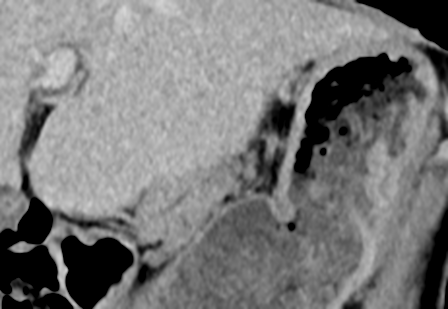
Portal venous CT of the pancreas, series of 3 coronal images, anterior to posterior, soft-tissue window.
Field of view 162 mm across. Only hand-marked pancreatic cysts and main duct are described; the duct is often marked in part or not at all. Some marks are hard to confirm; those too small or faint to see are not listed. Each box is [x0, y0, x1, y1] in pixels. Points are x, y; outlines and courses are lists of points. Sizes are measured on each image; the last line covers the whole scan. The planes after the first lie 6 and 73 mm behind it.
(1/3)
This plane does not pass through a cyst. A 6 mm stretch of the main pancreatic duct lies in the plane, about 2 mm in caliber. The main duct runs through 172,206 179,200.
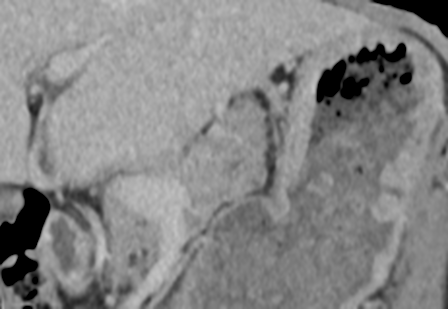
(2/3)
No pancreatic cyst is seen on this plane. The main pancreatic duct meets this plane in two places, about 2 mm wide. First duct segment: (142, 223). Second duct segment: (234, 165).
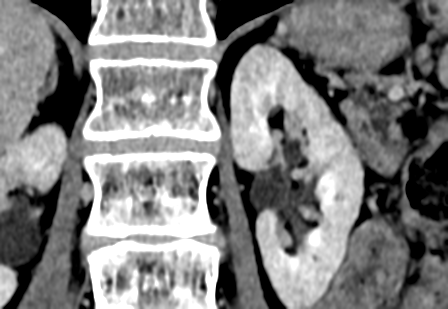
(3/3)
This plane shows a cystic lesion in the pancreas, about 17 x 9 mm. The edge of the cyst runs through 378,114 381,114 388,121 388,137 391,141 397,141 399,143 398,151 392,147 386,149 380,142 379,137 375,132 371,131 367,133 362,129 361,125 363,123 367,124.
Conclusion: One cystic lesion in the pancreas, 19 mm. Main pancreatic duct up to about 2 mm.